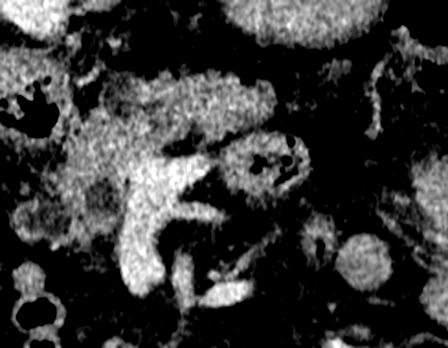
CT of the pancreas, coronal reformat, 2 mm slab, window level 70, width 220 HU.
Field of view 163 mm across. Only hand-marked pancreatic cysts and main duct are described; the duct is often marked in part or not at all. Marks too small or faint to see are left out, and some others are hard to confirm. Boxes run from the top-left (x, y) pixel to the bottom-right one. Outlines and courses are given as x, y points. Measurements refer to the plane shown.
Description: There are four pancreatic cystic lesions in view. From left to right on the picture: The first is about 1.8 x 1.3 cm. The second measures about 5 mm. The third is about 15 by 14 mm. The fourth measures about 1.8 x 1.3 cm. The first measures about 0 HU. The attenuation of the third is about 5 HU; the surrounding tissue measures about 70 HU. The attenuation of the fourth is about 5 HU. Outline of the first cyst: 52,200 59,201 70,215 70,221 67,230 59,235 49,235 38,230 26,229 23,226 25,210 28,208 36,209 41,205 47,205. Second cyst: (94, 263). Outline of the third cyst: 105,178 114,184 118,190 118,196 121,206 120,209 115,213 95,213 86,210 85,192 87,188 91,183. The edge of the fourth cyst runs through 120,72 128,74 130,77 131,87 135,94 136,100 136,113 125,121 114,121 110,119 108,111 104,105 104,85 107,79 114,78.
Impression: Four cystic lesions of the pancreas on this image.